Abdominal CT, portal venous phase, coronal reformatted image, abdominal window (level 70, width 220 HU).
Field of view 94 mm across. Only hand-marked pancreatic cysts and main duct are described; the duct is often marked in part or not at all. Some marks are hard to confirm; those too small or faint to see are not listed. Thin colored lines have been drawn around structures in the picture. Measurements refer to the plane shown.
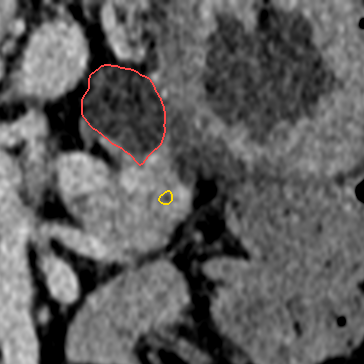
Description: The structure outlined in red is a cystic lesion of the pancreas. The structure outlined in yellow is the main pancreatic duct. There is a pancreatic cystic lesion, measuring about 27 by 19 mm on this plane. It measures about 5 HU. It lies about 10 mm from the main duct. The main pancreatic duct is cut across, about 3 mm wide.
Summary: Pancreatic cystic lesion, up to 27 mm. Main duct up to about 3 mm wide where seen.